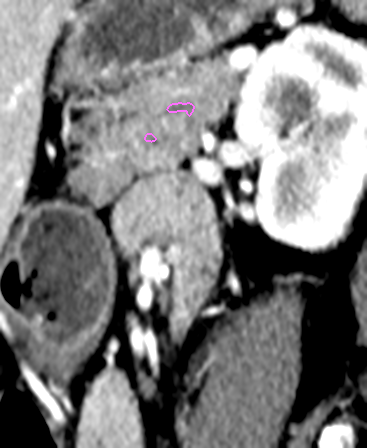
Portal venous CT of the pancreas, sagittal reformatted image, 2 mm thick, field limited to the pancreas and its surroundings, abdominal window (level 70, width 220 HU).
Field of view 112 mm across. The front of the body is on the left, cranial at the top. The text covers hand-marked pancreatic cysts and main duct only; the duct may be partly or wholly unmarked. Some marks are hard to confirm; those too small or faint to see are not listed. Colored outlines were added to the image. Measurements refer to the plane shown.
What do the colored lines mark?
The structure outlined in pink is the main pancreatic duct. The main duct is cut in two separate segments on this plane, about 3 mm in caliber.